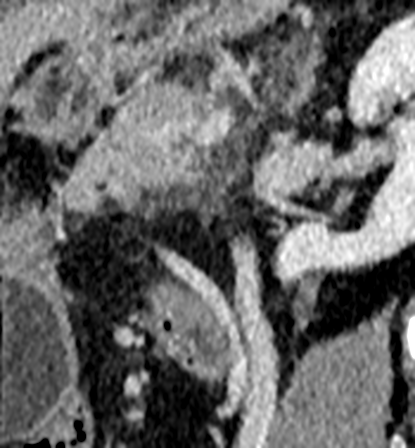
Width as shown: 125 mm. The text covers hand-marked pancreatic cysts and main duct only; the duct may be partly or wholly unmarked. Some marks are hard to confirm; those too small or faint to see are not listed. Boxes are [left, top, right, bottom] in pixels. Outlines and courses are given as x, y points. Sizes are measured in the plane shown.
Contrast-enhanced CT of the pancreas, sagittal reformat, soft-tissue window.
Findings: Pancreatic cystic lesion, about 4 mm in this plane. Cyst: (100, 186).
IMPRESSION: Pancreatic cystic lesion, up to 4 mm.